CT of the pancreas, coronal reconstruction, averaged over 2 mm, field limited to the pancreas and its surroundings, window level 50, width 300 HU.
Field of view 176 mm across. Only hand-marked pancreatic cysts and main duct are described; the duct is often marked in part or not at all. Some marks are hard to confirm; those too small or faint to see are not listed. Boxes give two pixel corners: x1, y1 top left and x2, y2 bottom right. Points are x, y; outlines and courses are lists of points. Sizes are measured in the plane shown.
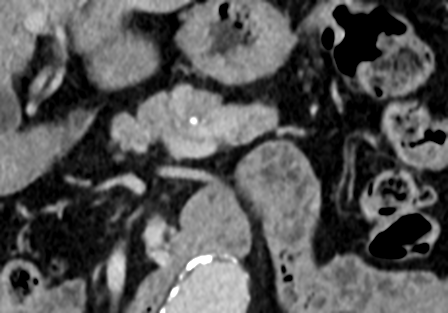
The main pancreatic duct is cut across, about 2 mm in caliber. Main duct: (150, 121).